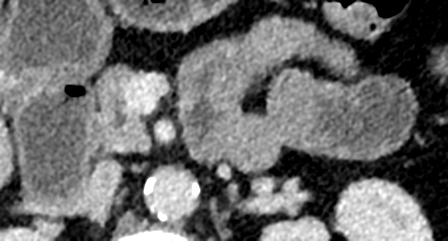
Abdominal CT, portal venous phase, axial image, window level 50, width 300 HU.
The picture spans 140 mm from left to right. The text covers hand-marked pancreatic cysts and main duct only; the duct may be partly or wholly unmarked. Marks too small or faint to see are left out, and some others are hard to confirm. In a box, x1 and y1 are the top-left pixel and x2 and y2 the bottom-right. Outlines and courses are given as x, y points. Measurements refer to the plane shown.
A cystic lesion is seen in the pancreas; it measures about 8 x 4 mm here. Cyst: x1=113 y1=100 x2=126 y2=125.